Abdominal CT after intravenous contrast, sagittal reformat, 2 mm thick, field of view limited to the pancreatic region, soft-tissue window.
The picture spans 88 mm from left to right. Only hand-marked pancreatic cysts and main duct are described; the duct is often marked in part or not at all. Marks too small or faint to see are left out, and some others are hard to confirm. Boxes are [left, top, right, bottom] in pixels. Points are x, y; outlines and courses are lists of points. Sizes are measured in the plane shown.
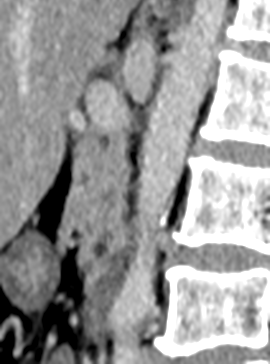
{"cysts": "This plane shows a cystic lesion in the pancreas, about 7 x 4 mm.", "main duct": "The main pancreatic duct is cut across, about 2 mm wide.", "position": "Cyst at [94, 236, 107, 254]. Position of the main duct: (85, 176).", "impression": "Cystic lesion in the pancreas. Main pancreatic duct up to about 2 mm in this view."}